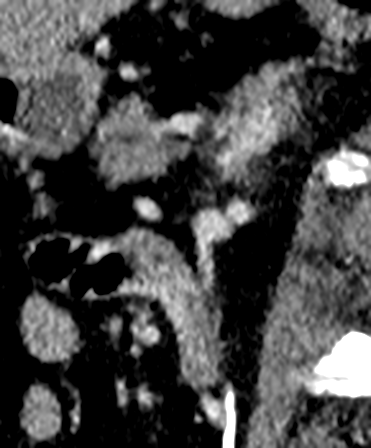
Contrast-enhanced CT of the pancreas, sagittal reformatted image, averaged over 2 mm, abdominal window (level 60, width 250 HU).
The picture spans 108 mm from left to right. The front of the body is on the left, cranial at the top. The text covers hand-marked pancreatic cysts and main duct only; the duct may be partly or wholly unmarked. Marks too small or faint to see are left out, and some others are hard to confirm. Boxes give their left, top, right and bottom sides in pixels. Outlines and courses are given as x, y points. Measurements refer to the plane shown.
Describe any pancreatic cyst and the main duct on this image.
No pancreatic cyst is seen on this plane. The main duct crosses this plane, about 4 mm in diameter. Main duct at (126, 140).